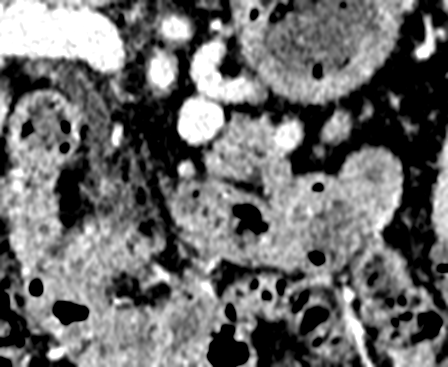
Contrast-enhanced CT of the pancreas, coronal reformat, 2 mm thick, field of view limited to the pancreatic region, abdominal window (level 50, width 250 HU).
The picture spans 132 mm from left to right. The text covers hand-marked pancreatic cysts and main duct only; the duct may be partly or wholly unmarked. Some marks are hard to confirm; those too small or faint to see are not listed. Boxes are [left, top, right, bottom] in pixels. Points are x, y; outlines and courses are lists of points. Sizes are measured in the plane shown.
This plane shows a cyst in the pancreas, about 13 x 5 mm. Cyst at [102, 190, 144, 207].